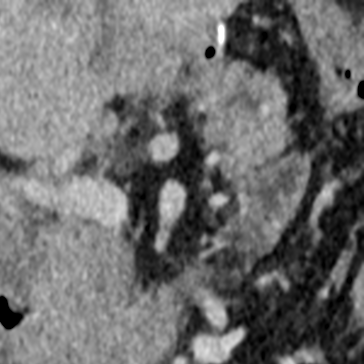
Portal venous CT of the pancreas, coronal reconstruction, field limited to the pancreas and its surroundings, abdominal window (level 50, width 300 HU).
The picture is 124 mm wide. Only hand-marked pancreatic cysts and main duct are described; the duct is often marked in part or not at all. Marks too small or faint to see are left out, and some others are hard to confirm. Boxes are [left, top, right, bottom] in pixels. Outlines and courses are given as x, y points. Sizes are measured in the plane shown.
{"cysts": "There is a pancreatic cystic lesion, measuring about 1.4 x 1.1 cm on this plane.", "measurements": "Its attenuation is about 25 HU.", "main duct": "The main pancreatic duct is cut across, about 2 mm in caliber.", "position": "The edge of the cyst runs through 240,83 258,100 260,111 258,118 252,117 239,108 226,109 224,107 227,100 239,91 240,89 238,86. Main duct at (259, 126).", "impression": "Pancreatic cystic lesion. Main pancreatic duct up to about 2 mm in this view."}